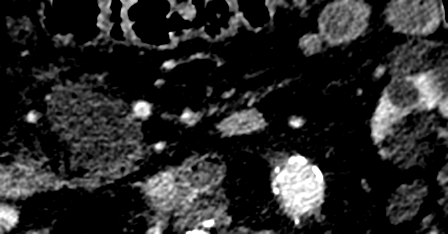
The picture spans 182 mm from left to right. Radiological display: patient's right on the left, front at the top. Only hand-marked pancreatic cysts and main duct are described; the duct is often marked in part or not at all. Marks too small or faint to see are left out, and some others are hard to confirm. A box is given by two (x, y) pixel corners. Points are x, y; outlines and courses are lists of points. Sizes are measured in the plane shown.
Portal venous CT of the pancreas, axial image, averaged over 3 mm, field limited to the pancreas and its surroundings, window level 70, width 220 HU.
Pancreatic cyst, about 4.1 x 3.0 cm in this plane. It measures about 5 HU. Outline of the cyst: (69, 84) (79, 84) (87, 87) (93, 93) (99, 93) (105, 96) (118, 98) (123, 102) (127, 107) (127, 109) (132, 114) (134, 119) (139, 124) (141, 132) (141, 136) (136, 144) (135, 149) (130, 155) (104, 170) (96, 170) (79, 160) (67, 149) (47, 117) (46, 108) (53, 91) (61, 86).